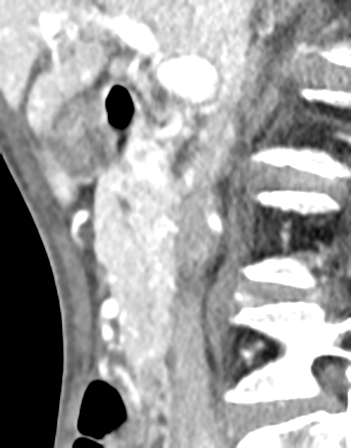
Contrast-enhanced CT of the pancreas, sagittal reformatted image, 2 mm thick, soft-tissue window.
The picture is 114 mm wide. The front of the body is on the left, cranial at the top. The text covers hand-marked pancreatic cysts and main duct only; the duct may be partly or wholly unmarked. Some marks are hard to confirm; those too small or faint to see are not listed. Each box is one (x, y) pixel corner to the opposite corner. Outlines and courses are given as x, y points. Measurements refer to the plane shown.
Findings: The main duct crosses this plane, about 3 mm wide. Main duct at (124, 204).
Impression: Main duct up to about 3 mm wide where seen.